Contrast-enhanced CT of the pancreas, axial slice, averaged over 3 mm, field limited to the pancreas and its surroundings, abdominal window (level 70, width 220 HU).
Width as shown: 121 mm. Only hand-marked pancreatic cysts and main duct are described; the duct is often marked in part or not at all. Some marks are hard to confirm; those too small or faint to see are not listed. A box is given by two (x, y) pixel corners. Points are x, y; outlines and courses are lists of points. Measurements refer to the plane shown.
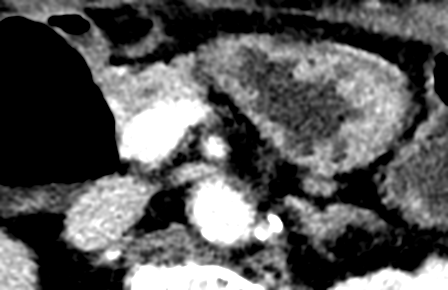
{"cysts": "No pancreatic cyst is seen on this slice.", "main duct": "The main pancreatic duct is cut across, about 2 mm in caliber.", "position": "Position of the main duct: (146, 92).", "impression": "Main duct up to about 2 mm wide where seen."}